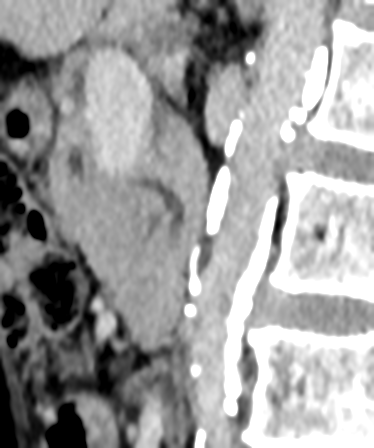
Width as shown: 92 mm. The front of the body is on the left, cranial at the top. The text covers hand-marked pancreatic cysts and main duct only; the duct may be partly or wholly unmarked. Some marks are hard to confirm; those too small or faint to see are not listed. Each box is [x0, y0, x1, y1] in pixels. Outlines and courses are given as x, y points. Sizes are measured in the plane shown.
Abdominal CT after intravenous contrast, sagittal reformatted image, averaged over 2 mm, abdominal window (level 50, width 250 HU).
This plane does not pass through a cyst. The main pancreatic duct meets this plane in two places, 2 to 4 mm in caliber. First duct segment: (75, 161). The second duct segment runs through 141,182 171,200 176,222.